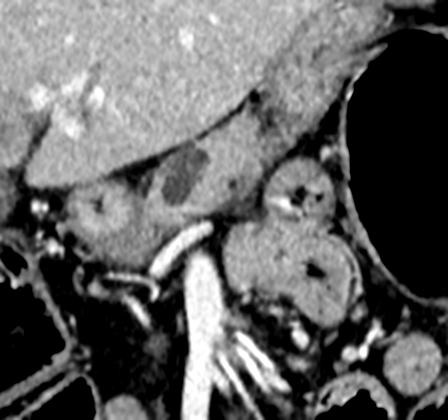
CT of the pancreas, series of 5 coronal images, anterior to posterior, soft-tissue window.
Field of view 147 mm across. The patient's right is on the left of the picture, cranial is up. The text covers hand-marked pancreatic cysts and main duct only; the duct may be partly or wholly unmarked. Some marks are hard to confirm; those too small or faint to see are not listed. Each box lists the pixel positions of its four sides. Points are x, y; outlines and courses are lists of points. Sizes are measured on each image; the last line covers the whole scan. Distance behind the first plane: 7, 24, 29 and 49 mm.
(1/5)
There is a pancreatic cystic lesion, measuring about 2.2 x 1.3 cm on this plane. Cyst: left=160, top=143, right=208, bottom=205.
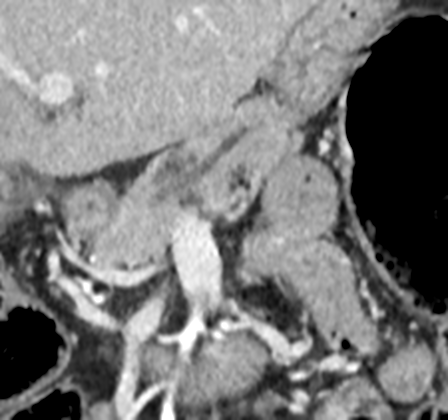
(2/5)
A single pancreatic lesion appears as two separate cystic areas that join on other planes. They are listed from left to right on the picture. The first is about 16 by 7 mm. The second is about 7 x 4 mm. The main pancreatic duct can be followed for about 25 mm in one stretch, and one shorter segment is also cut; it is about 4 mm in caliber. The edge of the first part runs through (191, 155) (195, 157) (195, 162) (187, 163) (184, 166) (183, 175) (181, 177) (168, 177) (161, 180) (156, 180) (154, 178) (154, 175) (163, 167) (167, 160) (177, 158) (184, 161). Second part: left=180, top=192, right=199, bottom=206. First duct segment at (160, 196). The second duct segment runs through (192, 175) (212, 159) (225, 146) (244, 130).
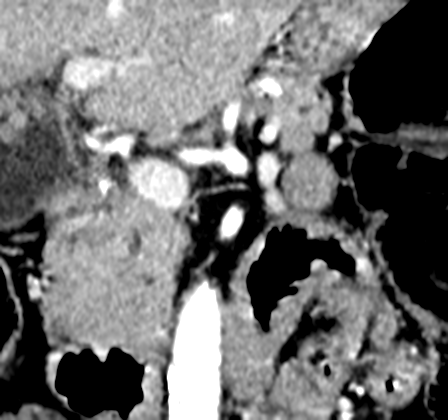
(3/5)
This plane shows a cystic lesion in the pancreas, about 5 mm. The main pancreatic duct meets this plane in two places, about 3 mm wide. Cyst: (148, 280). Position of the first duct segment: (136, 243). Second duct segment at (302, 109).
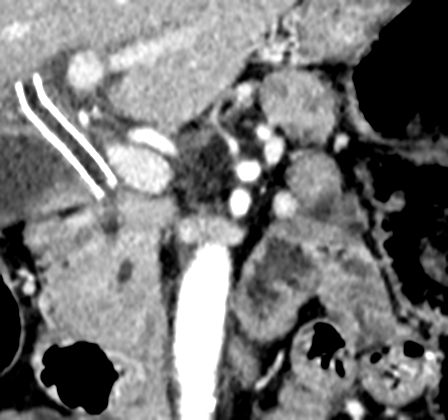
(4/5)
No pancreatic cyst is seen on this plane. The main duct crosses this plane, about 4 mm in caliber. Main duct at (125, 271).
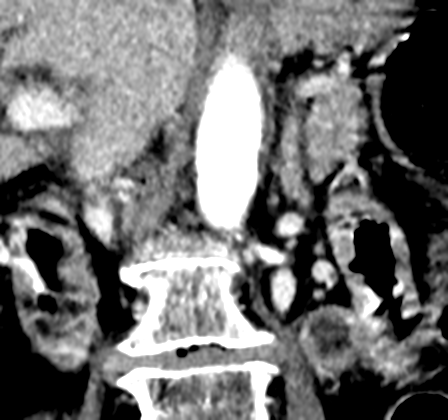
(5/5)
This plane does not pass through a cyst. The main duct crosses this plane, about 3 mm wide. Main duct at (337, 128).
Summary: The largest cystic lesion measures up to 26 mm. Main pancreatic duct up to about 4 mm.